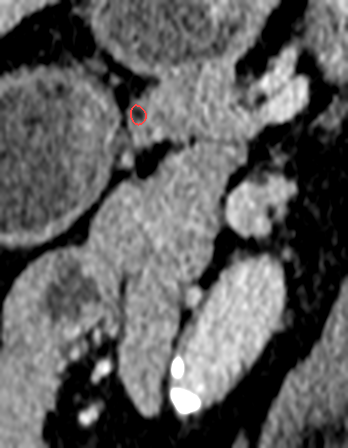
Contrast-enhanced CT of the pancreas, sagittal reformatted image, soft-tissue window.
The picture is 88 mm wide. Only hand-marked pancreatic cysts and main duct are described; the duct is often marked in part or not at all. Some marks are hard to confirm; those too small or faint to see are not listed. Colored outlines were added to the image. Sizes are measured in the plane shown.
FINDINGS: The structure outlined in red is a cystic lesion of the pancreas. There is a pancreatic cystic lesion, measuring about 5 mm on this plane.
IMPRESSION: Pancreatic cystic lesion, up to 5 mm.